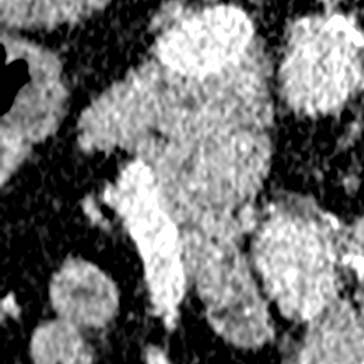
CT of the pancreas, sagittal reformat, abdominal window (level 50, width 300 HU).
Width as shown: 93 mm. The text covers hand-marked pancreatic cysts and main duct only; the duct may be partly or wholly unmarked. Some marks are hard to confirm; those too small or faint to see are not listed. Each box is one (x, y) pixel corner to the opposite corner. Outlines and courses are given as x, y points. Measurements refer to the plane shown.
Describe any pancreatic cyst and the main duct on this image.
Pancreatic cystic lesion, about 6 by 4 mm in this plane. It lies about 8 mm from the main duct. The main pancreatic duct is cut across, about 3 mm in caliber. Cyst at (146, 124) to (166, 143). Main duct at (189, 103).